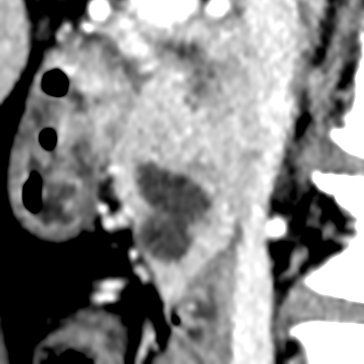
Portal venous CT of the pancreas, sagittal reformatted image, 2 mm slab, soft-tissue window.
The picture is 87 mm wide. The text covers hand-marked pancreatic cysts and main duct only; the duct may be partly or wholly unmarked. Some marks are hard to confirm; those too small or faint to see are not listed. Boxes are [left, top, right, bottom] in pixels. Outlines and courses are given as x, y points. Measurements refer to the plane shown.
On this image: There is a pancreatic cystic lesion, measuring about 26 by 17 mm on this plane. Its attenuation is about 20 HU. The edge of the cyst runs through 145,160 199,184 209,197 208,215 205,219 197,221 191,226 189,231 190,243 185,253 179,261 169,265 160,262 141,241 142,224 150,212 138,184 138,168.
Impression: Pancreatic cystic lesion, up to 26 mm.